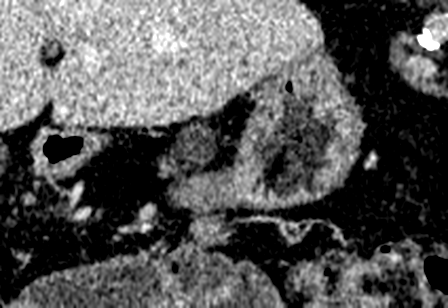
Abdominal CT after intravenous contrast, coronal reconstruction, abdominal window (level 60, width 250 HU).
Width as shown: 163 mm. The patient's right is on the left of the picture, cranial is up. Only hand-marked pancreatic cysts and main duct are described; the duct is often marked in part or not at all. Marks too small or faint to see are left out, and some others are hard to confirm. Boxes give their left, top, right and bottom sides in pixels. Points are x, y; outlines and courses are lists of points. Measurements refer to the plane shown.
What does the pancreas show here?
Pancreatic cyst, about 14 by 8 mm in this plane. Its attenuation is about 5 HU. Cyst: left=178, top=131, right=214, bottom=152.